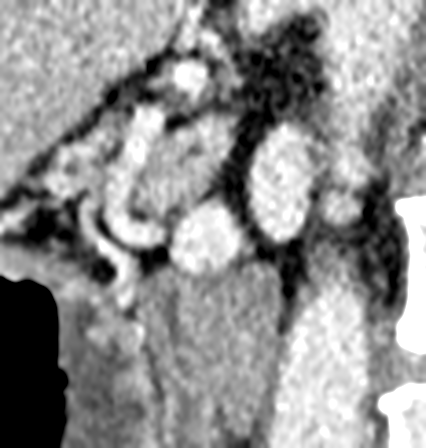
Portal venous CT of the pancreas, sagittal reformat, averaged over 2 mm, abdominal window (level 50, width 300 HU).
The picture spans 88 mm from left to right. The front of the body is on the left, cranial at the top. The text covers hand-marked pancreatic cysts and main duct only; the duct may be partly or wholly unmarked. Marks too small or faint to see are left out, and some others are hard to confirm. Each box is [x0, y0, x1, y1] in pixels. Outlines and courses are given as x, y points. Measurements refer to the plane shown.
FINDINGS: No pancreatic cyst is seen on this plane. The main pancreatic duct is cut across, about 2 mm wide. Main duct: (193, 151).
IMPRESSION: Main duct up to about 2 mm wide where seen.